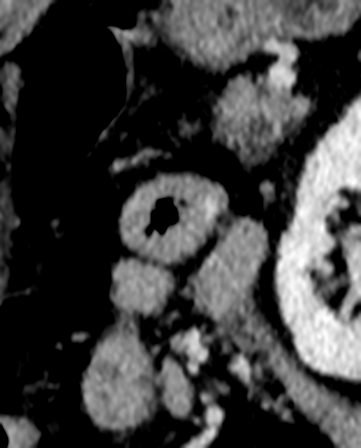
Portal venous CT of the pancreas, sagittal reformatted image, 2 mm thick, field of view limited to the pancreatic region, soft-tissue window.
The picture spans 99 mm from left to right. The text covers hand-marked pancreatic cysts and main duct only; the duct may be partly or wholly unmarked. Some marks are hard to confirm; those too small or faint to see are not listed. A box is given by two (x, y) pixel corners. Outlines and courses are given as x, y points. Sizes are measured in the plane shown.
Pancreatic cyst, about 8 x 7 mm in this plane. Its attenuation is about 10 HU; the surrounding tissue measures about 45 HU. Position of the cyst: (247, 114)-(272, 139).